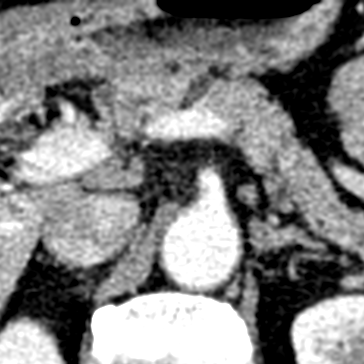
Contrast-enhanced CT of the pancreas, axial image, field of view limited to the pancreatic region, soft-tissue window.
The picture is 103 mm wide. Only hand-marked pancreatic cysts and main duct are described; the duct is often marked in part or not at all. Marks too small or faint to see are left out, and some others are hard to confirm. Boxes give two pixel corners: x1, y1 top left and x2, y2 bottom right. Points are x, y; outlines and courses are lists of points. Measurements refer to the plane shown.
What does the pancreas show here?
There is a pancreatic cyst, measuring about 9 x 6 mm on this slice. The main duct is cut in two separate segments on this slice, about 3 mm wide. Position of the cyst: x1=188 y1=74 x2=211 y2=102. Position of the first duct segment: (142, 101). Second duct segment: (284, 140).